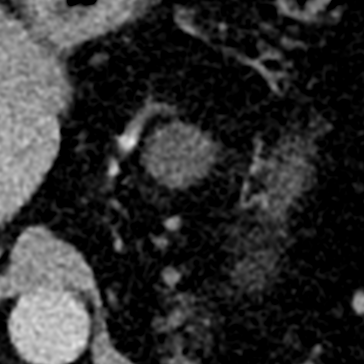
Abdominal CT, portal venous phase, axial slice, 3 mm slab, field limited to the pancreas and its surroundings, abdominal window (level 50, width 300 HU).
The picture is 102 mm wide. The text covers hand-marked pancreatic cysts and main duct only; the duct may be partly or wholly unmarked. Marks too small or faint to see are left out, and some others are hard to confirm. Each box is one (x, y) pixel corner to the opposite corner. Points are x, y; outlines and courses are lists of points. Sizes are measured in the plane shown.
Findings: There is a pancreatic cyst, measuring about 1.9 x 1.6 cm on this slice. Cyst: (143, 130) to (207, 184).
IMPRESSION: Cyst in the pancreas.